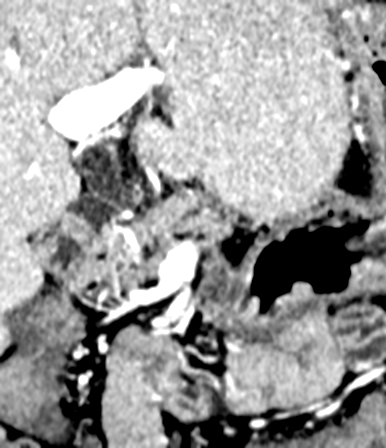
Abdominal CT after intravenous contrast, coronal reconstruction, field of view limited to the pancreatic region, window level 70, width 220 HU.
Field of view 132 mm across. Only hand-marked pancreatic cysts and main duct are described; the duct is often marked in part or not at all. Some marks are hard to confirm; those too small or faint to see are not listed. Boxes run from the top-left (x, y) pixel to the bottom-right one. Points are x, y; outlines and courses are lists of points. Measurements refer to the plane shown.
FINDINGS: Pancreatic cystic lesion, about 4 mm in this plane. The main duct can be followed for about 8 mm on this plane, about 2 mm in diameter. Position of the cyst: (101, 256). The main duct runs through 186,215 199,209.
Conclusion: 4 mm cystic lesion in the pancreas. Main duct up to about 2 mm wide where seen.